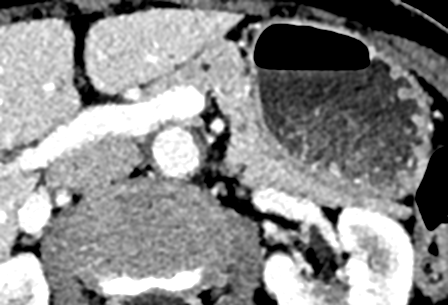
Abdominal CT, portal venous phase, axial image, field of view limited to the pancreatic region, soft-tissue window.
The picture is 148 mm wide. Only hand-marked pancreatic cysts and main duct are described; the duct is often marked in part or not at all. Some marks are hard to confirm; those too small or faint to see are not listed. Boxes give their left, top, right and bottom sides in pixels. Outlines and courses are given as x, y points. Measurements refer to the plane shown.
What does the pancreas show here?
This slice shows a cyst in the pancreas, about 3 mm. The main duct crosses this plane, about 3 mm in caliber. Position of the cyst: (242, 127). Position of the main duct: (204, 66).